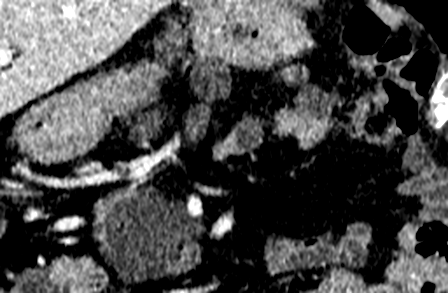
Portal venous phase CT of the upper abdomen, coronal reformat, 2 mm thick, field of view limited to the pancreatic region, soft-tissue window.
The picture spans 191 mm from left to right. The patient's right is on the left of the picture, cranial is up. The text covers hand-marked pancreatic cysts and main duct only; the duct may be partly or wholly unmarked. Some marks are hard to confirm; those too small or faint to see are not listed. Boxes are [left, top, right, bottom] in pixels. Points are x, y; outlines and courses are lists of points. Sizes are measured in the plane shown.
Description: There is a pancreatic cyst, measuring about 46 x 37 mm on this plane. It measures about 10 HU. Cyst at [98, 186, 205, 284].
Summary: 46 mm cyst in the pancreas.